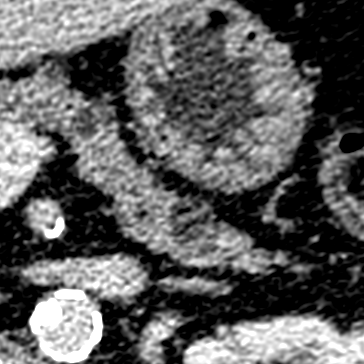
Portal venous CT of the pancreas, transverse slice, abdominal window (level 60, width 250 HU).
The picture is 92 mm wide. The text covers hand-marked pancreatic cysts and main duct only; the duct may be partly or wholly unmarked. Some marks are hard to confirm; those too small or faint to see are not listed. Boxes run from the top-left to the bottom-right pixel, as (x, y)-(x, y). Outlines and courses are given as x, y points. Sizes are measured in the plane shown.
Findings: This slice shows two cystic lesions in the pancreas. From left to right on the picture: The first is about 8 by 6 mm. The second measures about 13 by 11 mm. The first measures about 15 HU, against about 65 HU in the tissue around it. The second measures about 10 HU. The edge of the first cyst runs through (81, 108) (88, 108) (91, 111) (97, 127) (96, 132) (89, 138) (79, 136) (72, 129) (72, 116). The edge of the second cyst runs through (190, 198) (197, 198) (203, 202) (211, 213) (211, 220) (197, 238) (185, 244) (179, 244) (172, 238) (167, 212) (171, 204) (176, 200).
Conclusion: Two cystic lesions of the pancreas on this image.